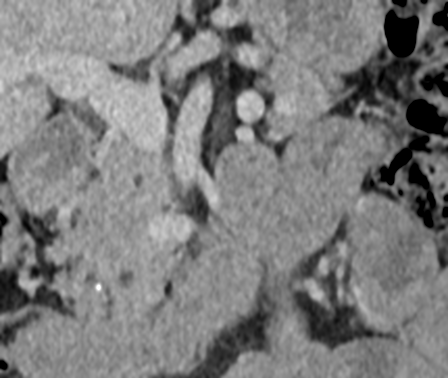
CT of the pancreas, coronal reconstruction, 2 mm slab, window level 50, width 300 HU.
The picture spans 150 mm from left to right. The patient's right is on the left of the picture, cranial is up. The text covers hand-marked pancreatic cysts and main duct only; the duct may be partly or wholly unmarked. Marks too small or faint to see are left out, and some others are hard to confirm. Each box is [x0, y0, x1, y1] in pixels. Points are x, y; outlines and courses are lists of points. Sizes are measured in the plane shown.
{"cysts": "There is a pancreatic cystic lesion, measuring about 6 x 4 mm on this plane.", "measurements": "It lies less than 1 mm from the main pancreatic duct on this image.", "main duct": "The main duct is cut in two separate segments on this plane, about 3 mm in caliber.", "position": "Cyst: [120, 269, 131, 285]. The first duct segment runs through 120,275 132,276. Second duct segment: (138, 180).", "impression": "Cystic lesion in the pancreas. Main duct up to about 3 mm wide where seen."}